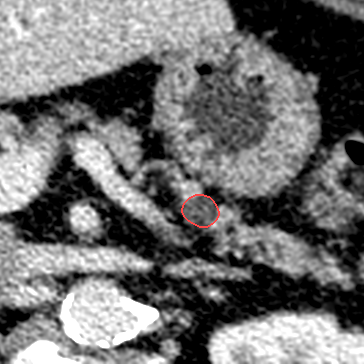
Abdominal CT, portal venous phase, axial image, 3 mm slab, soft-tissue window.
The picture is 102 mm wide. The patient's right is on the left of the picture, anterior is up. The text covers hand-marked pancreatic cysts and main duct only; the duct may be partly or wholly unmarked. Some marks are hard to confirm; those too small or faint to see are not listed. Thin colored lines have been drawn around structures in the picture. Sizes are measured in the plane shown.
Findings: The red outline marks a pancreatic cyst. There is a pancreatic cystic lesion, measuring about 10 x 8 mm on this slice. It measures about 25 HU.
Summary: Pancreatic cystic lesion.